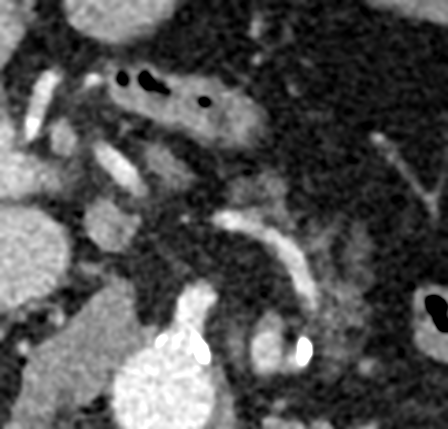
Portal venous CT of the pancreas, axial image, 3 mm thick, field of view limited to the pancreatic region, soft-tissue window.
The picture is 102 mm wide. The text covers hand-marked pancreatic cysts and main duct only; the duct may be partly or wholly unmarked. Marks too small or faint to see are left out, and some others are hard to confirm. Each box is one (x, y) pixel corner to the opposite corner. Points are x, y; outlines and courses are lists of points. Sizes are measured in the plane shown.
FINDINGS: Pancreatic cyst, about 8 by 4 mm in this plane. Cyst: (155, 159) to (181, 185).
Impression: Cyst in the pancreas.